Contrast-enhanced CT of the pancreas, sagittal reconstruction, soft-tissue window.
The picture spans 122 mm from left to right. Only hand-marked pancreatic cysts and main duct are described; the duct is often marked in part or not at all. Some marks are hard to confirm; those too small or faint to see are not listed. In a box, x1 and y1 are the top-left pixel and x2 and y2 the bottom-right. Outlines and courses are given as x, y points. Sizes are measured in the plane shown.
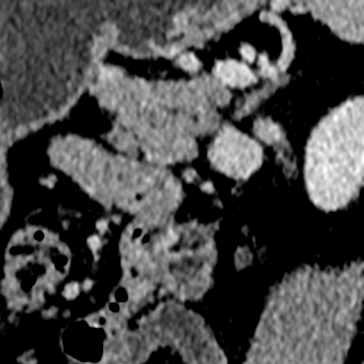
FINDINGS: This plane shows a cystic lesion in the pancreas, about 4 mm. Cyst at (194, 118).
IMPRESSION: Pancreatic cystic lesion, up to 4 mm.